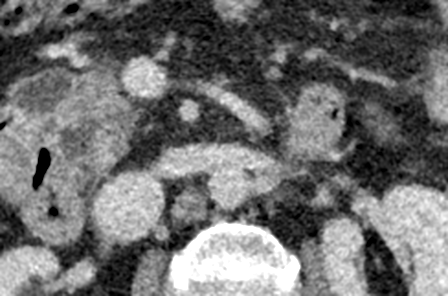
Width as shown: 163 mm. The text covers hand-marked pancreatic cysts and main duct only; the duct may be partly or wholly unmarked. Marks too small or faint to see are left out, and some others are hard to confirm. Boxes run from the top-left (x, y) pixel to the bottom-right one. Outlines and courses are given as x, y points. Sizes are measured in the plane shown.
Abdominal CT, portal venous phase, transverse slice, 3 mm thick, soft-tissue window.
This slice shows three cystic areas. They are listed from left to right on the picture. The first is about 22 x 13 mm. The second is about 18 by 15 mm. The third measures about 10 by 9 mm. The second and third belong to a single lesion that the plane cuts more than once. The second and third are under 3 mm apart and together measure about 27 x 14 mm. The first measures about 5 HU. The attenuation of the second is about 10 HU. The edge of the first area runs through 56,69 61,70 69,77 70,89 67,95 51,111 42,113 26,112 17,104 16,93 18,89 25,84 37,79 44,73. Outline of the second area: 88,117 95,118 101,123 95,130 95,152 91,155 80,155 70,159 67,158 59,145 60,132 67,126 71,126 74,128 77,127 83,119. The edge of the third area runs through 119,111 124,114 124,119 127,123 127,127 116,127 115,131 109,134 107,131 111,128 114,128 115,126 111,121 106,119 105,116 108,113 113,114.